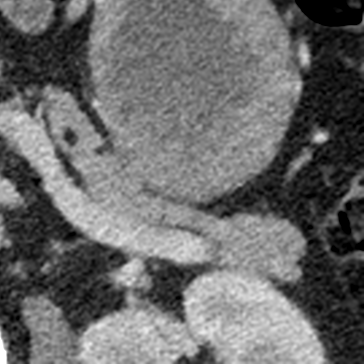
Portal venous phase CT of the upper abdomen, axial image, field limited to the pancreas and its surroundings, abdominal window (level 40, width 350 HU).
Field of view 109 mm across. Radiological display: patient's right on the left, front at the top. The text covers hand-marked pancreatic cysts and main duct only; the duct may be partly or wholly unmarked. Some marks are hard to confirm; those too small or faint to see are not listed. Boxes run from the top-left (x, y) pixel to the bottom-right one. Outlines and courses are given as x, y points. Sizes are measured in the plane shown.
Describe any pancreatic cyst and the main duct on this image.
Two pancreatic cysts are seen on this slice. They are listed from left to right on the picture. The first is about 4 mm. The second measures about 4 mm. Position of the first cyst: (100, 149). Second cyst: (285, 249).